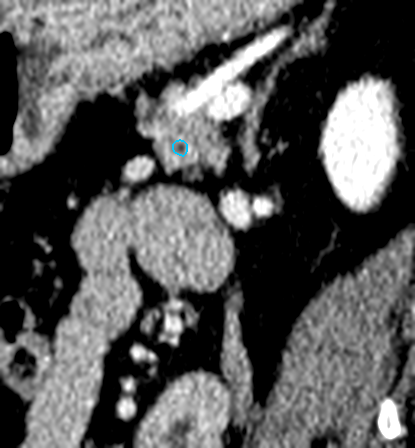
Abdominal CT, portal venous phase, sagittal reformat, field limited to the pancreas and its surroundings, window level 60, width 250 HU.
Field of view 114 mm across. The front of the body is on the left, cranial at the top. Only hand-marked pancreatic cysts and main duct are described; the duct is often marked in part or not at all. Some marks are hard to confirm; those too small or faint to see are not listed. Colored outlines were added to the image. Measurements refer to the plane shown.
The blue outline marks the main pancreatic duct. The main pancreatic duct is cut across, about 3 mm in caliber.